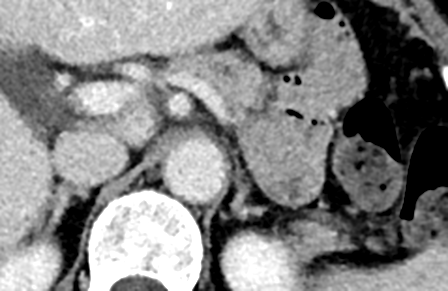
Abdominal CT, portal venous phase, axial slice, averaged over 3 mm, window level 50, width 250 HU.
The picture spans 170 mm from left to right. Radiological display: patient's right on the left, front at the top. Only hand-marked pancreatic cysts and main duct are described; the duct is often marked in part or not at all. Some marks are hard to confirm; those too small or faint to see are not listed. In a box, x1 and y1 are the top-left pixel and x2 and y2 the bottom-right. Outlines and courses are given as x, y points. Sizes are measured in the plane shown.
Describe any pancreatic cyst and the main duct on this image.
This slice does not pass through a cyst. The main duct crosses this plane, about 4 mm in caliber. Main duct: (225, 70).